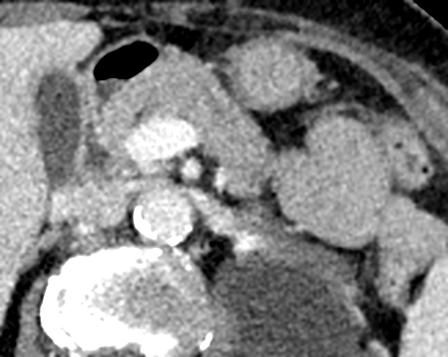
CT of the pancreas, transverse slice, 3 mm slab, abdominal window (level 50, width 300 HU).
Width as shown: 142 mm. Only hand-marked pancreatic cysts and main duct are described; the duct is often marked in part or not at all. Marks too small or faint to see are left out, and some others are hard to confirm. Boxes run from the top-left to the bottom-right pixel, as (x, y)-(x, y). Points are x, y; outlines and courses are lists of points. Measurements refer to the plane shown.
No pancreatic cyst is seen on this slice. The main pancreatic duct meets this plane in two places, about 3 mm in diameter. First duct segment: (138, 115). Second duct segment at (218, 111).